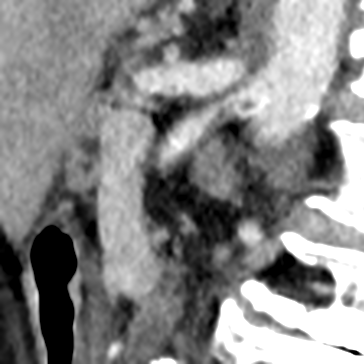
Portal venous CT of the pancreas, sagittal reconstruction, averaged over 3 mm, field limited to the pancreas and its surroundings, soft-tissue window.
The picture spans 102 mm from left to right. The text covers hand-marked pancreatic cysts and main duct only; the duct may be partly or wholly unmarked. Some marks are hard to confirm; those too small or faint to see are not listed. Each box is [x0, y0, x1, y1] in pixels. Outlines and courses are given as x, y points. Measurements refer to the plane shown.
Findings: There is a pancreatic cystic lesion, measuring about 7 x 6 mm on this plane. It lies less than 1 mm from the main pancreatic duct on this image. The main pancreatic duct is cut across, about 3 mm wide. Position of the cyst: [80, 133, 99, 157]. Position of the main duct: (88, 165).
IMPRESSION: Pancreatic cystic lesion. Main pancreatic duct up to about 3 mm in this view.